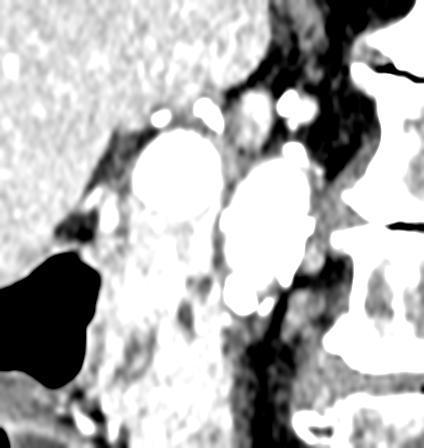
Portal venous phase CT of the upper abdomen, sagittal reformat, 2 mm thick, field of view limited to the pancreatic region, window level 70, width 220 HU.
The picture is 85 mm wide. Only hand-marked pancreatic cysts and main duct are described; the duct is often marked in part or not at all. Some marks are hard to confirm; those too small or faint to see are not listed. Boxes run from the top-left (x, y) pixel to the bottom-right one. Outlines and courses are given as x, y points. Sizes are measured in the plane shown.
FINDINGS: This plane shows two cysts in the pancreas. From left to right on the picture: The first measures about 11 by 7 mm. The second is about 5 mm. The attenuation of the first is about 105 HU. Position of the first cyst: (114, 337) to (153, 384). Second cyst: (202, 285).
Impression: Two cystic lesions of the pancreas on this image.